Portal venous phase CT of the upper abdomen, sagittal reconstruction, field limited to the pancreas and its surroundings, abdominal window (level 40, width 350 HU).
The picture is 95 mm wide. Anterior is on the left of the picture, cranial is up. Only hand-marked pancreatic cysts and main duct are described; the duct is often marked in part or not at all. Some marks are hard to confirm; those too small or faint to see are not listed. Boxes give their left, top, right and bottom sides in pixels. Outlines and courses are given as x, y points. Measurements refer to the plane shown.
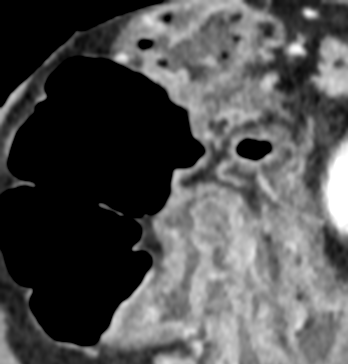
A cystic lesion is seen in the pancreas; it measures about 4 mm here. Cyst: (338, 63).